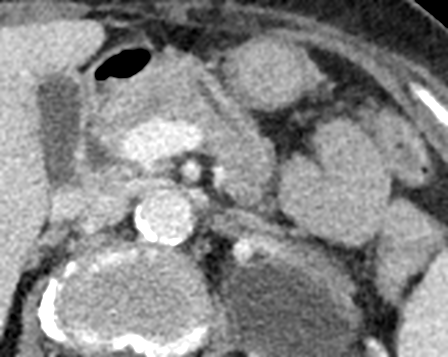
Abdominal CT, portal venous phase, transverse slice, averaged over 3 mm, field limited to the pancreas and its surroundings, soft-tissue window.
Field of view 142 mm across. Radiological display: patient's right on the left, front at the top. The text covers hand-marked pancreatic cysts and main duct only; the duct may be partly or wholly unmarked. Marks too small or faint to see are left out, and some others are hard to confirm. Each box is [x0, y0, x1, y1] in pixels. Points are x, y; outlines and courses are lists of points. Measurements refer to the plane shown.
- Cysts: This slice does not pass through a cyst.
- Main duct: The main duct is cut in two separate segments on this slice, about 4 mm in caliber.
- Position: Position of the first duct segment: (155, 103). The second duct segment runs through 198,82 213,103 237,130.
- Impression: Main duct up to about 4 mm wide where seen.